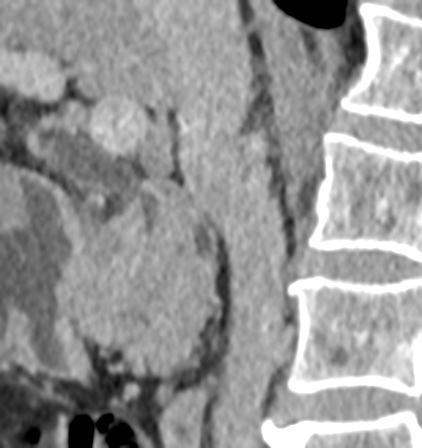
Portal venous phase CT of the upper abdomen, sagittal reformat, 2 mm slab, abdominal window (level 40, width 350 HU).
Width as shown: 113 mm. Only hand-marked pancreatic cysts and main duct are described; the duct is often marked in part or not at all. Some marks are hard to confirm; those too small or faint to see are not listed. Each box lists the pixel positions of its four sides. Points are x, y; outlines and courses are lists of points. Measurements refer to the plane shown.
There is a pancreatic cystic lesion, measuring about 6 x 4 mm on this plane. Position of the cyst: left=195, top=231, right=209, bottom=252.